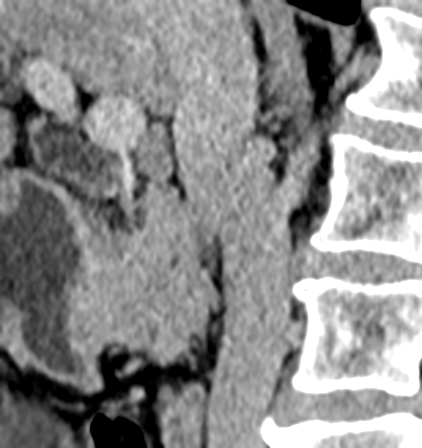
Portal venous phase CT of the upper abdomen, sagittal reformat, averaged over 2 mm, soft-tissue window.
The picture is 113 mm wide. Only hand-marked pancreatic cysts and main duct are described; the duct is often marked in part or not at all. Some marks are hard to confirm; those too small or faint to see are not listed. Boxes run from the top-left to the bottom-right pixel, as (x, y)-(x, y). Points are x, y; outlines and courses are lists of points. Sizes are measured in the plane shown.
This plane shows a cystic lesion in the pancreas, about 6 by 5 mm. Cyst: (200, 245)-(219, 268).